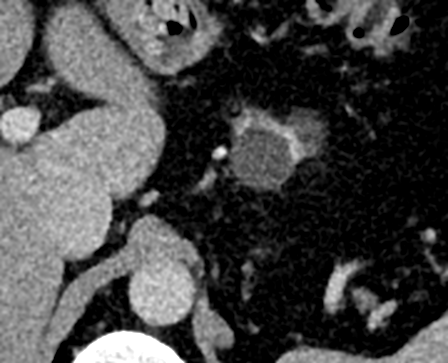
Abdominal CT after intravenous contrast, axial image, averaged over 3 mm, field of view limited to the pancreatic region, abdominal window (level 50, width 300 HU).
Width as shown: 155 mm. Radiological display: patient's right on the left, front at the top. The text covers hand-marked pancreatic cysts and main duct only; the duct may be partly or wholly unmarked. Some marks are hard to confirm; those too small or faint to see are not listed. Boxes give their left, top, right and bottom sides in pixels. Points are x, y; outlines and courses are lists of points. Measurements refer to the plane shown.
- Cysts: A single pancreatic lesion appears as two separate cystic areas that join on other planes. They are listed from left to right on the picture. The first measures about 23 by 21 mm. The second is about 15 x 10 mm.
- Measurements: The first measures about 5 HU. The attenuation of the second is about 5 HU.
- Position: Outline of the first part: (254, 124) (268, 129) (282, 137) (288, 145) (290, 163) (286, 178) (282, 182) (266, 188) (257, 188) (246, 185) (237, 177) (231, 166) (231, 152) (236, 139) (246, 128). Outline of the second part: (309, 114) (313, 115) (319, 122) (322, 134) (319, 148) (315, 153) (312, 154) (308, 153) (302, 148) (299, 139) (294, 133) (292, 122) (292, 118) (295, 115).
- Impression: Pancreatic cyst.